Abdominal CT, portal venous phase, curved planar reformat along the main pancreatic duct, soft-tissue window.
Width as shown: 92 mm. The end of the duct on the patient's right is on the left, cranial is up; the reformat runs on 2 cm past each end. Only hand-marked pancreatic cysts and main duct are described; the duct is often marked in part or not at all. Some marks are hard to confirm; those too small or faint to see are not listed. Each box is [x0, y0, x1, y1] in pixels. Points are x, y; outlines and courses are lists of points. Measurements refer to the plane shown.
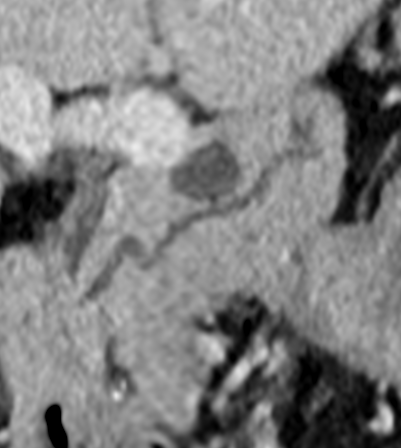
Description: There are two pancreatic cystic lesions in view. From left to right on the picture: The first is about 17 x 14 mm. On the reformat the first is in the middle third, cranial to the duct. The second measures about 7 x 6 mm. The second lies cranial to the duct, in the right third of the reformat. The first measures about 5 HU. The second lies less than 1 mm from the main pancreatic duct on this image. The main pancreatic duct runs in this plane for about 65 mm, 2 to 4 mm in diameter. First cyst at [170, 140, 242, 201]. Second cyst: [289, 118, 314, 146]. The main duct runs through 85,298 116,259 173,233 216,210 266,175 312,153.
IMPRESSION: Two pancreatic cysts in this view. Main pancreatic duct up to about 4 mm in this view.